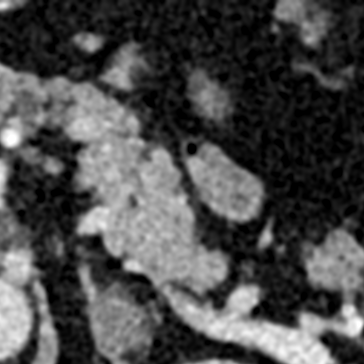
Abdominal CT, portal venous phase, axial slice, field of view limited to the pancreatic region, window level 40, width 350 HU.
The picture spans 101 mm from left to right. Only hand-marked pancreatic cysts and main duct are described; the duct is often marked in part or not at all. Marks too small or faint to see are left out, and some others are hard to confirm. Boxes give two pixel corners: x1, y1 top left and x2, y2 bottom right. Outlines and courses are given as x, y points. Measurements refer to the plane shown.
- Cysts: There is a pancreatic cyst, measuring about 4 mm on this slice.
- Main duct: The main pancreatic duct runs in this plane for about 9 mm, about 2 mm in diameter.
- Position: Position of the cyst: (132, 201). The main duct runs through 133,172 141,190.
- Impression: Pancreatic cyst. Main pancreatic duct up to about 2 mm in this view.